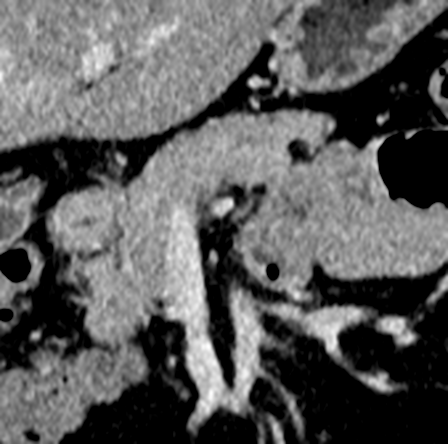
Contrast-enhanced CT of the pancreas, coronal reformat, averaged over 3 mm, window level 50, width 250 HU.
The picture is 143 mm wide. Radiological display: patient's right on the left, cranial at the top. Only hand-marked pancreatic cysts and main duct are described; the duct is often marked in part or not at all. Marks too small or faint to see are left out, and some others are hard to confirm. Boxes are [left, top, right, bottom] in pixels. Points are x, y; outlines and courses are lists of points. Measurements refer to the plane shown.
Findings: No pancreatic cyst is seen on this plane. The main pancreatic duct runs in this plane for about 8 mm, about 2 mm wide. Course of the main duct: 235,146 250,140.
IMPRESSION: Main duct up to about 2 mm wide where seen.